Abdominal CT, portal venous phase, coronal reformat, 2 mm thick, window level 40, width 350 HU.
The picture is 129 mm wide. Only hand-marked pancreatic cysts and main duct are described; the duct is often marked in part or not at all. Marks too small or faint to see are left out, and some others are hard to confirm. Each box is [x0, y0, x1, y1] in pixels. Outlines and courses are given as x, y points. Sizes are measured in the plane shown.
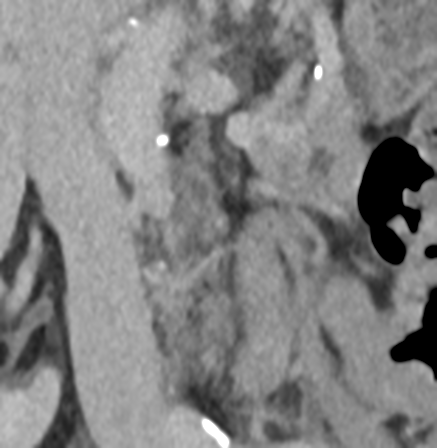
- Cysts: This plane shows two cysts in the pancreas. From left to right on the picture: The first is about 7 x 6 mm. The second is about 7 x 6 mm.
- Measurements: The first lies less than 1 mm from the main pancreatic duct on this image.
- Main duct: The main pancreatic duct is cut across, about 4 mm wide.
- Position: First cyst: [307, 153, 330, 172]. Position of the second cyst: [345, 70, 367, 91]. Position of the main duct: (321, 151).
- Impression: Two pancreatic cysts in this view. Main pancreatic duct up to about 4 mm in this view.